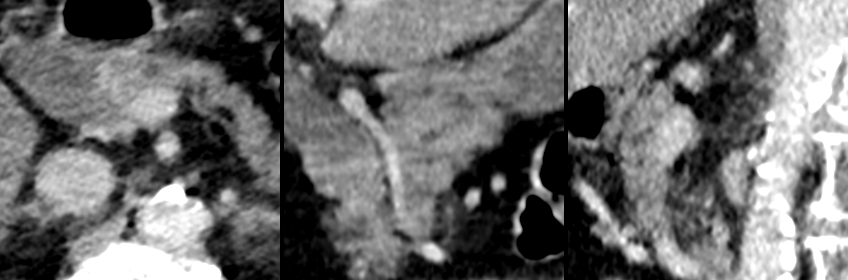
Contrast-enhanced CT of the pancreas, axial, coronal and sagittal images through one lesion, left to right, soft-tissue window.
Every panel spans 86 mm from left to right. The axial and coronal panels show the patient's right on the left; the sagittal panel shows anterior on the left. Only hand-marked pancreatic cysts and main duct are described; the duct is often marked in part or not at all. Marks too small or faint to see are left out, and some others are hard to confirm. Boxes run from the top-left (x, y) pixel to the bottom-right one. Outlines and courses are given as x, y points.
On this image: Pancreatic cystic lesion, seen in three planes. Dimensions on these planes: 6 (transverse) x 6 (AP) x 6 (craniocaudal) mm. Measured obliquely, it reaches about 8 mm. One further cystic lesion is also in view. Position of the cyst on the axial panel: (143, 63) to (161, 77). Cyst on the coronal panel at (421, 129) to (439, 143). Outline of the cyst on the sagittal panel: 648,127 651,129 650,132 645,135 644,141 634,147 631,142 632,135.
IMPRESSION: 8 mm cystic lesion in the pancreas.